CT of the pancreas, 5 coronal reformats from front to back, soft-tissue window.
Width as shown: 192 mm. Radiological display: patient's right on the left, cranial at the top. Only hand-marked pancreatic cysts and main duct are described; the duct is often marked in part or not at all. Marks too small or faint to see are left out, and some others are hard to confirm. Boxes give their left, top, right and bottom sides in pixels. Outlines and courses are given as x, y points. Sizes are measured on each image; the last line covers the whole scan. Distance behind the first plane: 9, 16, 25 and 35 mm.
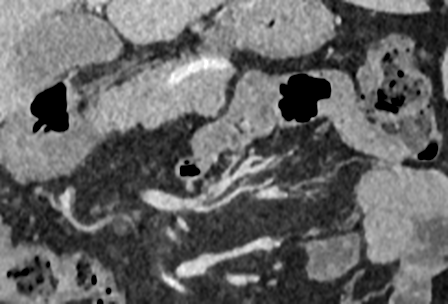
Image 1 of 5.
This plane does not pass through a cyst. The main duct crosses this plane, about 3 mm in diameter. Position of the main duct: (145, 94).
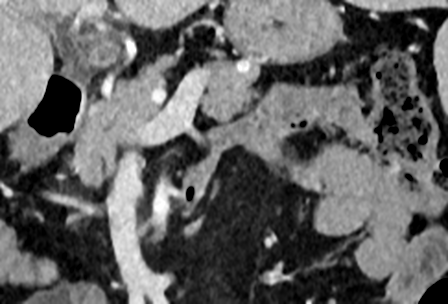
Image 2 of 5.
This plane does not pass through a cyst. The main duct crosses this plane, about 2 mm in caliber. Main duct: (109, 126).
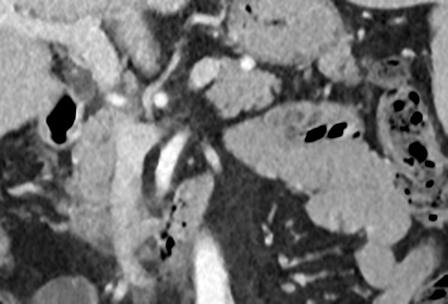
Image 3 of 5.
This plane does not pass through a cyst. The main pancreatic duct meets this plane in two places, about 3 mm wide. First duct segment: (104, 139). Second duct segment at (240, 90).
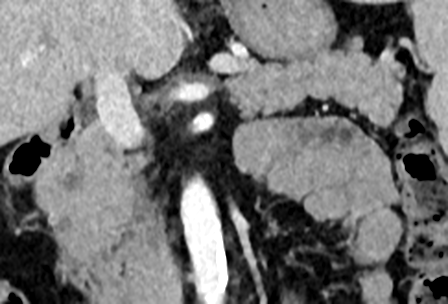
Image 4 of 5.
A cyst is seen in the pancreas; it measures about 1.3 x 1.0 cm here. The main duct is cut in two separate segments on this plane, about 3 mm in diameter. The edge of the cyst runs through (73, 168) (82, 168) (84, 170) (84, 175) (80, 181) (82, 187) (78, 189) (76, 193) (70, 194) (63, 190) (58, 181) (63, 179) (65, 173). First duct segment at (108, 149). Second duct segment at (265, 93).
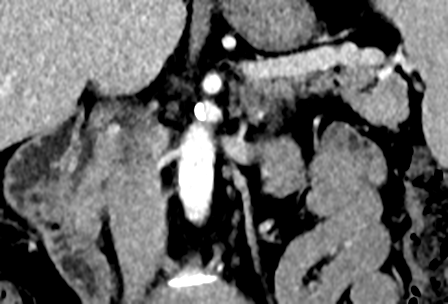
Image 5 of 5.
No pancreatic cyst is seen on this plane. The main pancreatic duct is cut across, about 2 mm in caliber. Main duct at (103, 184).
Conclusion: Pancreatic cyst, up to 15 mm. The main duct measures up to about 3 mm.